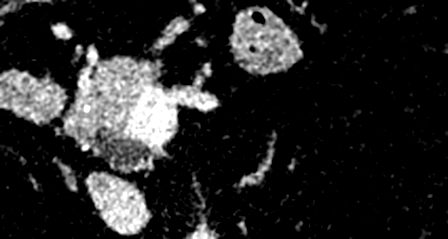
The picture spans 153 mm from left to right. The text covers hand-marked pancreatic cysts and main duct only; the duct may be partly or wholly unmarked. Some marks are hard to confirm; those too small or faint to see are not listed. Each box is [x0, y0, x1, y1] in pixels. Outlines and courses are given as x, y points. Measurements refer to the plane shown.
Abdominal CT, portal venous phase, transverse slice, soft-tissue window.
{"cysts": "A cystic lesion is seen in the pancreas; it measures about 21 by 10 mm here.", "measurements": "It measures about 5 HU.", "position": "Outline of the cyst: 100,128 105,128 108,132 123,139 131,138 141,141 148,150 147,155 132,168 123,164 116,165 107,162 99,155 98,149 88,140.", "impression": "Pancreatic cystic lesion, up to 21 mm."}